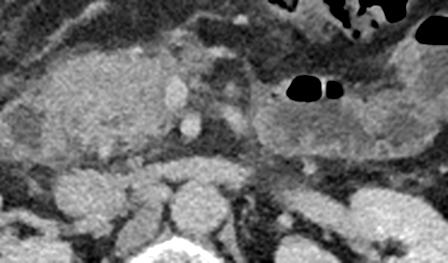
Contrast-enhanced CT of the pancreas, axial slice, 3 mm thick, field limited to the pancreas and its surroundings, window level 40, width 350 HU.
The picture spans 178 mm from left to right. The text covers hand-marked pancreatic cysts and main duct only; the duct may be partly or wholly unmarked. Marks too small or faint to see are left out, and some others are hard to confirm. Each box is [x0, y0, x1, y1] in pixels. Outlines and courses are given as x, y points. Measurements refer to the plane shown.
On this image: Pancreatic cystic lesion, about 12 x 4 mm in this plane. Cyst at [100, 115, 129, 126].
IMPRESSION: Cystic lesion in the pancreas.